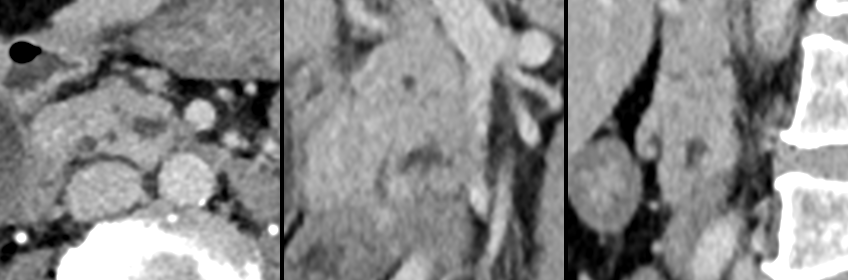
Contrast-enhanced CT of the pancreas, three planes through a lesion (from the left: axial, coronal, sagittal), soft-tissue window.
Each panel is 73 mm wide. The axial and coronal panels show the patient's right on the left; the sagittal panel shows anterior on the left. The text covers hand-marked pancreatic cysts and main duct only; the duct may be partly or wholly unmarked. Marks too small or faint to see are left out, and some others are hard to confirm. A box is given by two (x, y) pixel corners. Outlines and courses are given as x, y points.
Pancreatic cystic lesion, seen in three planes. Here it spans about 12 mm from side to side, 6 mm from front to back and 10 mm from top to bottom. It extends beyond these planes, to about 17 mm at its longest. The main duct can be seen on the axial and coronal panels, about 3 mm in diameter. The lesion lies about 3 mm from the main pancreatic duct. Outline of the cyst on the axial panel: (135, 115) (149, 119) (161, 118) (166, 122) (166, 128) (152, 138) (143, 138) (134, 132) (129, 125) (130, 118). Outline of the cyst on the coronal panel: (431, 137) (435, 139) (439, 146) (442, 154) (441, 160) (433, 164) (425, 174) (418, 173) (415, 168) (406, 171) (400, 170) (399, 162) (405, 155) (415, 145) (426, 143). Outline of the cyst on the sagittal panel: (695, 135) (700, 135) (704, 138) (706, 149) (699, 157) (698, 164) (689, 168) (685, 165) (686, 142).